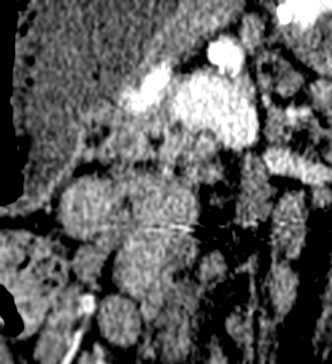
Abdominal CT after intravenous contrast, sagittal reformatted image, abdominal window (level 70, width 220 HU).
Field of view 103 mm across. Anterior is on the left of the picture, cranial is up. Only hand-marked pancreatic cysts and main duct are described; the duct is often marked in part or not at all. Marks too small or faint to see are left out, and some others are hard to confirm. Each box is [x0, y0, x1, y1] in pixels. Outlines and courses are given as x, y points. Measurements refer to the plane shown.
Description: There is a pancreatic cystic lesion, measuring about 6 by 5 mm on this plane. The main duct crosses this plane, about 3 mm in caliber. Cyst at [146, 133, 163, 150]. Main duct at (127, 142).
Conclusion: Pancreatic cystic lesion. Main pancreatic duct up to about 3 mm in this view.